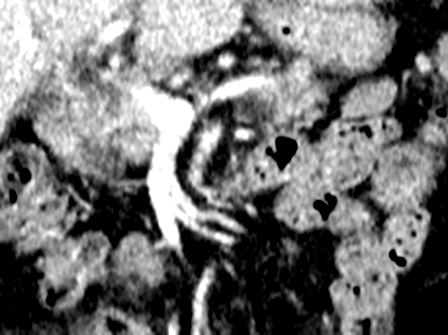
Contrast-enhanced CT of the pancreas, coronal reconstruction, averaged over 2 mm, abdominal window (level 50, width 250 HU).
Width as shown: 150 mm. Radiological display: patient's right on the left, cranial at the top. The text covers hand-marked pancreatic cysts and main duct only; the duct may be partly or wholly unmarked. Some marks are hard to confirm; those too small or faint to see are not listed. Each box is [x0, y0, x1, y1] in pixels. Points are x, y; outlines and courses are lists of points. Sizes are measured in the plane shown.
There are two pancreatic cysts in view. From left to right on the picture: The first is about 19 by 7 mm. The second is about 1.5 x 1.0 cm. The attenuation of the first is about 40 HU. The edge of the first cyst runs through 81,136 88,138 103,147 103,158 112,163 119,171 118,177 115,180 105,183 102,182 102,173 99,166 100,160 98,158 86,156 79,148. Position of the second cyst: [237, 98, 272, 138].